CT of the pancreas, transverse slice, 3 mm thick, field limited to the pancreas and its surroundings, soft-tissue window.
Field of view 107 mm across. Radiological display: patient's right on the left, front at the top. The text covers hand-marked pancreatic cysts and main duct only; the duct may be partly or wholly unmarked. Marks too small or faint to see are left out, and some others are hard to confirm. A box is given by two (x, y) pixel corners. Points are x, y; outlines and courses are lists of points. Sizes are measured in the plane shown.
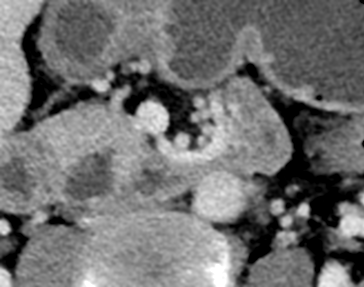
FINDINGS: Pancreatic cyst, about 19 by 13 mm in this plane. It measures about 20 HU, against about 80 HU in the tissue around it. Cyst at (64, 150)-(112, 200).
IMPRESSION: Pancreatic cyst.